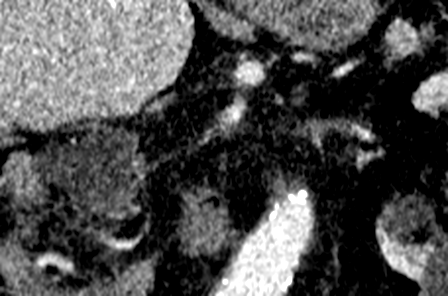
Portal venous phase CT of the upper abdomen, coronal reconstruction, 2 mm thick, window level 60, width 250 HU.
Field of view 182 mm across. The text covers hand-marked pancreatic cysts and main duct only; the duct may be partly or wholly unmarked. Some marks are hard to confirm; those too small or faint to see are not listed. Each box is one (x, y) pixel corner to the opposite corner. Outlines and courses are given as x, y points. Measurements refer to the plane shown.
{"cysts": "A cyst is seen in the pancreas; it measures about 4.2 x 3.1 cm here.", "measurements": "It measures about 0 HU.", "position": "The edge of the cyst runs through 99,129 128,138 134,144 131,167 137,175 133,183 135,191 111,203 125,206 125,209 103,211 97,208 96,201 90,203 92,207 89,209 86,199 55,186 53,180 59,172 42,164 45,159 42,154 47,145 54,150 67,149.", "impression": "Pancreatic cyst."}